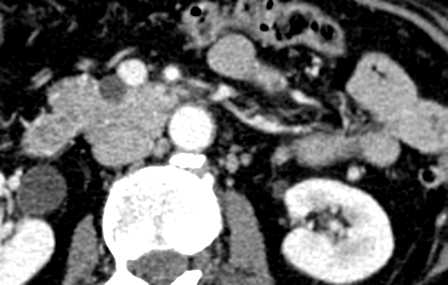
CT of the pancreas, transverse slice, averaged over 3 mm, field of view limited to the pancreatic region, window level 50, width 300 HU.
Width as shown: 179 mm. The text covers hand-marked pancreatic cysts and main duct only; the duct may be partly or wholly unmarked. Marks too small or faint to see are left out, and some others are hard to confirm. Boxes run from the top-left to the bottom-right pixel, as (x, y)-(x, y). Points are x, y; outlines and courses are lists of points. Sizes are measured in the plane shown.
This slice shows a cyst in the pancreas, about 12 by 11 mm. It measures about 10 HU. The edge of the cyst runs through (105, 76) (116, 76) (120, 78) (125, 84) (126, 90) (121, 101) (117, 103) (111, 103) (106, 101) (101, 95) (99, 91) (99, 83) (101, 79).